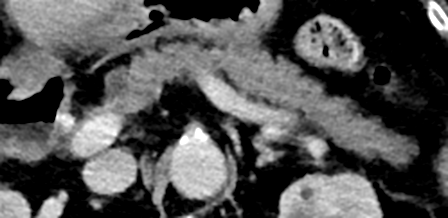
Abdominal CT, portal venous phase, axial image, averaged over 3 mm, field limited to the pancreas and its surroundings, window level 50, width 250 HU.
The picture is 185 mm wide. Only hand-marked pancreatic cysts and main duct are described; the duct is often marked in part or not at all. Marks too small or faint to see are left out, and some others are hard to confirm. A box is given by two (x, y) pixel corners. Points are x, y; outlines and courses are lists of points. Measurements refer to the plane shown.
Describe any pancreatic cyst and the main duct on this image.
A cystic lesion is seen in the pancreas; it measures about 11 by 9 mm here. Position of the cyst: (108, 72)-(127, 95).